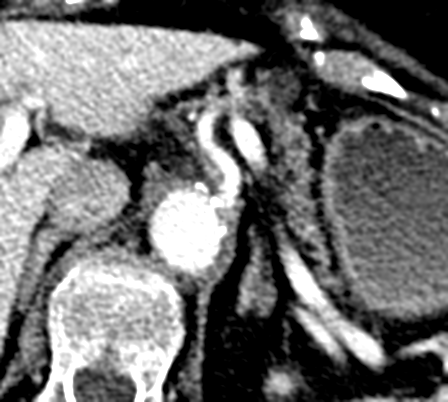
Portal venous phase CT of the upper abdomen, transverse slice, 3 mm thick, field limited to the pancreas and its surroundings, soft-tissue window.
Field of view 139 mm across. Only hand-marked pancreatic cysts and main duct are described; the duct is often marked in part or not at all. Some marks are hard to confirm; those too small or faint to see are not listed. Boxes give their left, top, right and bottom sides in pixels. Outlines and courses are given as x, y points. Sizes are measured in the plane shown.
- Cysts: A cystic lesion is seen in the pancreas; it measures about 1.3 x 1.1 cm here.
- Measurements: Its attenuation is about 5 HU.
- Position: Position of the cyst: left=263, top=69, right=298, bottom=109.
- Impression: Pancreatic cystic lesion.